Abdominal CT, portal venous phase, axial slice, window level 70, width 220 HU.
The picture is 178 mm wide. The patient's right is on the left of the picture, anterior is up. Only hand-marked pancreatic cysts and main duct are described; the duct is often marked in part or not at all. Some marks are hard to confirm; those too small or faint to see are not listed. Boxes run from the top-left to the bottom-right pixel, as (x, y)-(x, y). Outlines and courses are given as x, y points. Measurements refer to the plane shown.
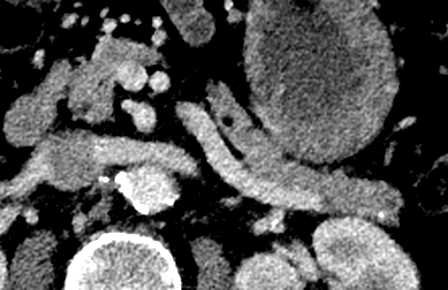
FINDINGS: This slice shows a cyst in the pancreas, about 4 mm. The main pancreatic duct is cut across, about 2 mm wide. Position of the cyst: (390, 203). Main duct at (101, 82).
Conclusion: Cyst in the pancreas. Main duct up to about 2 mm wide where seen.